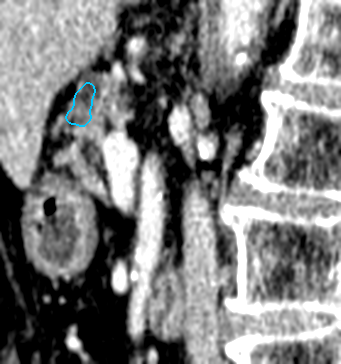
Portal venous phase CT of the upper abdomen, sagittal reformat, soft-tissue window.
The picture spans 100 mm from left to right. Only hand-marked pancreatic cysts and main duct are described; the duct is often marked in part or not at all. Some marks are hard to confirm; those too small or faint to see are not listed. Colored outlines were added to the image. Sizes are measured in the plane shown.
Findings: The blue outline marks a pancreatic cyst. There is a pancreatic cystic lesion, measuring about 13 x 6 mm on this plane.
Impression: 13 mm cystic lesion in the pancreas.